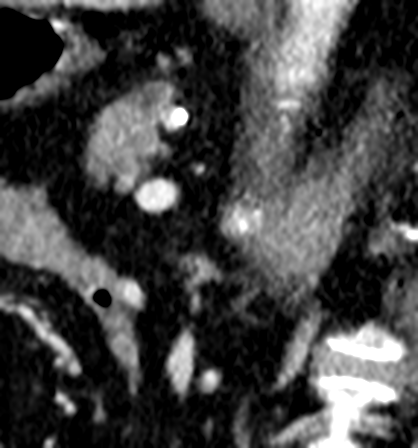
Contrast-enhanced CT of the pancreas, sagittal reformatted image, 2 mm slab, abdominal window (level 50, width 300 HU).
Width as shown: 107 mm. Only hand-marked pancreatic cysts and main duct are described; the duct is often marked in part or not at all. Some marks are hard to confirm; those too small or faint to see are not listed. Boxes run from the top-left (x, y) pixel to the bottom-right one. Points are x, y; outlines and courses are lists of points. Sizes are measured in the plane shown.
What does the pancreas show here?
Pancreatic cystic lesion, about 8 by 7 mm in this plane. Position of the cyst: (135, 84) to (165, 110).